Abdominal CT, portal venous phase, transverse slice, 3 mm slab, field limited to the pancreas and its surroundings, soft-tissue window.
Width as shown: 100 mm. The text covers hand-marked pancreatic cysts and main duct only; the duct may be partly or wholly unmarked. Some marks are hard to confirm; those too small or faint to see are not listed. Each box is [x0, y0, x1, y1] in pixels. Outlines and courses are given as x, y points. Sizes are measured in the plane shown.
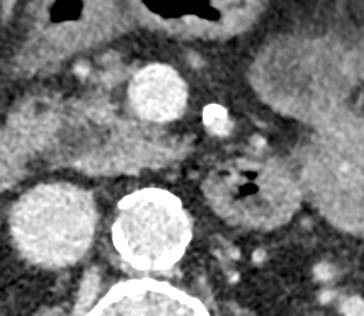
{"cysts": "This slice shows a cyst in the pancreas, about 19 by 10 mm.", "position": "Cyst at [57, 119, 124, 155].", "impression": "Cyst in the pancreas."}